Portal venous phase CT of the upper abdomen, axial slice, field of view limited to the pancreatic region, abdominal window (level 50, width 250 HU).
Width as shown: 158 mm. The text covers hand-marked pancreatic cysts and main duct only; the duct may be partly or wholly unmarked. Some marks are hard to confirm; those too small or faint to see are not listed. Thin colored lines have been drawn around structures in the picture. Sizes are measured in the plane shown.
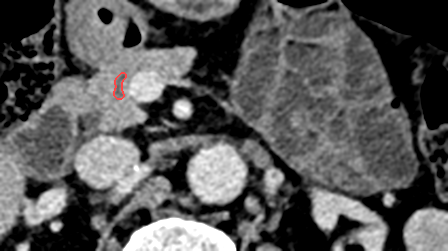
Findings: The structure outlined in red is the main pancreatic duct. This slice does not pass through a cyst. A 9 mm stretch of the main pancreatic duct lies in the plane, about 3 mm in diameter.
Conclusion: Main duct up to about 3 mm wide where seen.